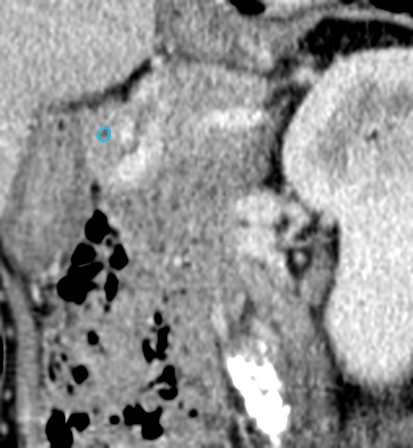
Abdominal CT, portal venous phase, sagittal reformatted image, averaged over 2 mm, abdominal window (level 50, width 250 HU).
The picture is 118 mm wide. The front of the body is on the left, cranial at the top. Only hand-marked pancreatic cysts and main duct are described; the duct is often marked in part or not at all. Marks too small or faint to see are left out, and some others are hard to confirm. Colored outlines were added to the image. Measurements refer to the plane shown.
The blue outline marks the main pancreatic duct. No pancreatic cyst is seen on this plane. The main pancreatic duct is cut across, about 2 mm in diameter.